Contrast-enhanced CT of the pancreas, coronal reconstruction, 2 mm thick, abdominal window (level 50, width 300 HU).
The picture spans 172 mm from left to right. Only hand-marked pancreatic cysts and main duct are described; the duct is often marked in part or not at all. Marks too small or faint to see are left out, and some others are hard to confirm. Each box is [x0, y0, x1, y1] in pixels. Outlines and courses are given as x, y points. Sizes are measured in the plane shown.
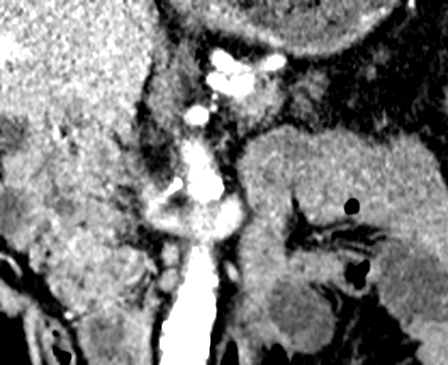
- Cysts: Two pancreatic cysts are seen on this plane. From left to right on the picture: The first measures about 5 mm. The second measures about 13 by 6 mm.
- Position: First cyst at [60, 199, 73, 211]. Second cyst at [292, 109, 322, 126].
- Impression: Two cystic lesions of the pancreas on this image.